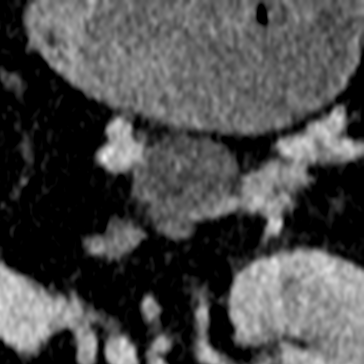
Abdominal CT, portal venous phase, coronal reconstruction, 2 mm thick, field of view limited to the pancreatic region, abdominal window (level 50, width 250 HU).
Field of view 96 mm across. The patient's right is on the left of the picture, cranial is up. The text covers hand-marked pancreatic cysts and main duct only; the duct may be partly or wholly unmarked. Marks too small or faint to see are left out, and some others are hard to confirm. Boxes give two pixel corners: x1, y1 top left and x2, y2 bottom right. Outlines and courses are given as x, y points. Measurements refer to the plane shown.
Findings: This plane shows a cyst in the pancreas, about 33 by 24 mm. Its attenuation is about 10 HU. The edge of the cyst runs through 192,127 201,130 230,130 224,136 214,130 207,137 212,141 220,141 231,152 237,169 236,186 223,193 212,206 192,211 188,216 191,232 184,237 172,238 159,232 157,216 134,195 133,167 149,147 163,139 172,138 180,129.
Conclusion: Pancreatic cyst.